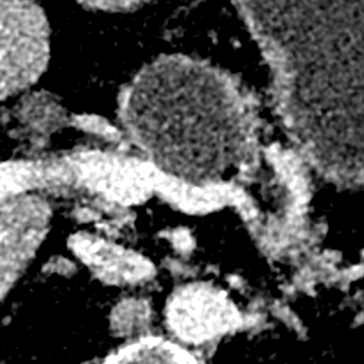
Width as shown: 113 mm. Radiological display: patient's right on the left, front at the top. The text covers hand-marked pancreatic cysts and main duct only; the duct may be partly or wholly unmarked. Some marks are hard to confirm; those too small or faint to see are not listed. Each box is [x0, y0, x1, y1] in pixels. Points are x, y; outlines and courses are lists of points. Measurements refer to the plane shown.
CT of the pancreas, transverse slice, averaged over 3 mm, soft-tissue window.
A cystic lesion is seen in the pancreas; it measures about 40 x 30 mm here. Its attenuation is about 10 HU. Cyst: [128, 61, 243, 183].